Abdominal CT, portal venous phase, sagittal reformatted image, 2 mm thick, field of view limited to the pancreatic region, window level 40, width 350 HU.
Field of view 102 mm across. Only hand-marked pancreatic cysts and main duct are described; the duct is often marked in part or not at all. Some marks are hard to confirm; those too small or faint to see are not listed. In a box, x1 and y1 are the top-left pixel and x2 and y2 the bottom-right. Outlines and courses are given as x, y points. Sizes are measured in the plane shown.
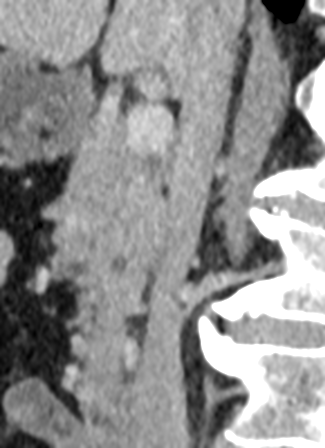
{"cysts": "This plane shows a cystic lesion in the pancreas, about 3 mm.", "position": "Position of the cyst: (92, 244).", "impression": "Cystic lesion in the pancreas."}